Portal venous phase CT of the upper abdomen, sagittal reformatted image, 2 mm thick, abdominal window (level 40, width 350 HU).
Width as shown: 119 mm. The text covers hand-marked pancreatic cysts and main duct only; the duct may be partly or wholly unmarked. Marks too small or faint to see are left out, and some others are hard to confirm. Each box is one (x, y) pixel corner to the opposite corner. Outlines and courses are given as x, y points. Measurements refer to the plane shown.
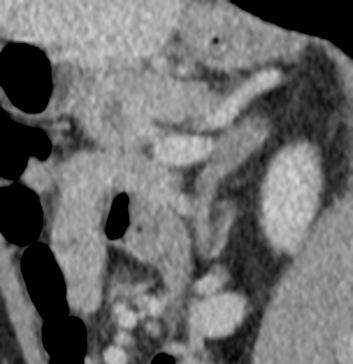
This plane shows a cyst in the pancreas, about 13 x 8 mm. It measures about 35 HU. Cyst at (100, 95) to (124, 133).